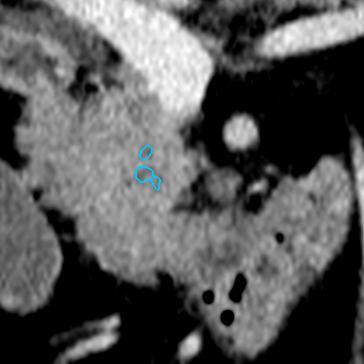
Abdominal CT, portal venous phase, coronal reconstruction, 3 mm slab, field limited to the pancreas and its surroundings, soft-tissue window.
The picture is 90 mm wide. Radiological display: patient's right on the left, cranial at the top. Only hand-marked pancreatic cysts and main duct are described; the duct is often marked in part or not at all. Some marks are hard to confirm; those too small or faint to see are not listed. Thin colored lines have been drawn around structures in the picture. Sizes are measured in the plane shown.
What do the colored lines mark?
The blue outline marks a pancreatic cyst. A single pancreatic lesion appears as two separate cystic areas that join on other planes. They are listed from left to right, the upper first where one lies above another. The first measures about 3 mm. The second is about 7 x 4 mm.